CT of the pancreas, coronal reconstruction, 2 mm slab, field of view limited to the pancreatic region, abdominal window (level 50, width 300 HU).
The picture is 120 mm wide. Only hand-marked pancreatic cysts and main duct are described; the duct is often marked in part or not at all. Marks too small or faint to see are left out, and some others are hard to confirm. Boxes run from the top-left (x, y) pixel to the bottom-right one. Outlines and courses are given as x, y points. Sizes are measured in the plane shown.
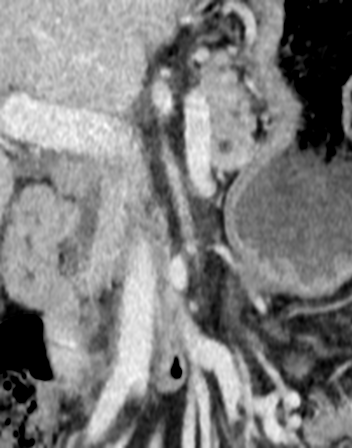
{"cysts": "There is a pancreatic cystic lesion, measuring about 7 by 4 mm on this plane.", "main duct": "The main duct crosses this plane, about 2 mm in caliber.", "position": "Position of the cyst: (218, 138) to (230, 156). Main duct: (236, 112).", "impression": "7 mm cystic lesion in the pancreas. Main duct up to about 2 mm wide where seen."}